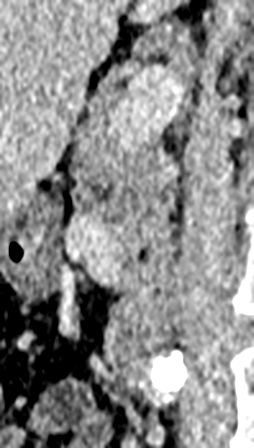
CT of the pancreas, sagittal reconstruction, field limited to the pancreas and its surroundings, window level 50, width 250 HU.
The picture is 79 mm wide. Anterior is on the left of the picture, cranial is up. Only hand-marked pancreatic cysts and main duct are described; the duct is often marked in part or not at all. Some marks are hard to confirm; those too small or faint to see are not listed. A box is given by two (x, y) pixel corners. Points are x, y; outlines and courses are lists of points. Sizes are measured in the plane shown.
Description: There is a pancreatic cystic lesion, measuring about 6 by 3 mm on this plane. Position of the cyst: (139, 246)-(148, 263).
Impression: Pancreatic cystic lesion.